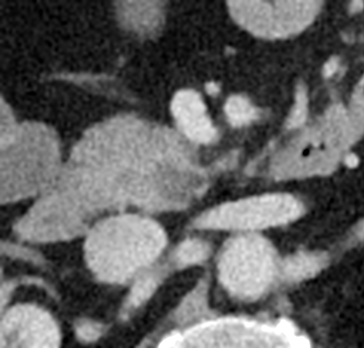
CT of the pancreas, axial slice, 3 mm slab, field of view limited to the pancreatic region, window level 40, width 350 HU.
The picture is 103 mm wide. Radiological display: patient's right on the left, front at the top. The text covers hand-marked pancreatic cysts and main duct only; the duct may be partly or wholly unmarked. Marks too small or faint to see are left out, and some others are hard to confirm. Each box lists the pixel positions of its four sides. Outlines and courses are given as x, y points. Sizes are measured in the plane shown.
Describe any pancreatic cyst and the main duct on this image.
There is a pancreatic cyst, measuring about 14 x 10 mm on this slice. It measures about 40 HU. Cyst at left=154, top=162, right=201, bottom=201.